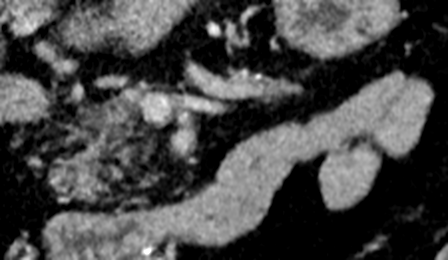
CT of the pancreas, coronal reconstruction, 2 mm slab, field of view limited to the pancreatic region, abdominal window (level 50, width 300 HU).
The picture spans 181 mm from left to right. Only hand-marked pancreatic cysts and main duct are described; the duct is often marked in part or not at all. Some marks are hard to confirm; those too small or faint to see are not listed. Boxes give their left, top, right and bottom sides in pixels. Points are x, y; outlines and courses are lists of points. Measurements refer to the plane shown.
On this image: A cyst is seen in the pancreas; it measures about 6 mm here. Cyst: left=72, top=138, right=86, bottom=151.
Impression: Pancreatic cyst.